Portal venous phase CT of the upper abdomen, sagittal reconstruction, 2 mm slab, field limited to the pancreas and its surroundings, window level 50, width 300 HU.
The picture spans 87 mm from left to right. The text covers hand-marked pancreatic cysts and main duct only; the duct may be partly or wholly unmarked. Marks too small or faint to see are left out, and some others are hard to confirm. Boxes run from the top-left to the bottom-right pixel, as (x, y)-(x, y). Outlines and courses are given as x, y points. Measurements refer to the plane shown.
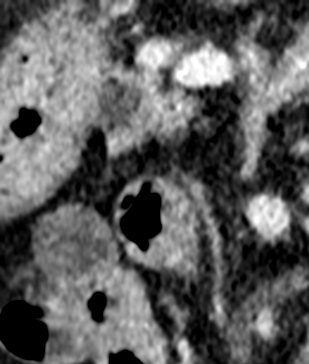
A cystic lesion is seen in the pancreas; it measures about 15 x 10 mm here. It measures about 10 HU, against about 75 HU in the tissue around it. The edge of the cyst runs through (121, 83) (128, 83) (138, 91) (139, 104) (131, 116) (129, 126) (108, 130) (106, 126) (108, 115) (104, 108) (103, 100) (114, 86).